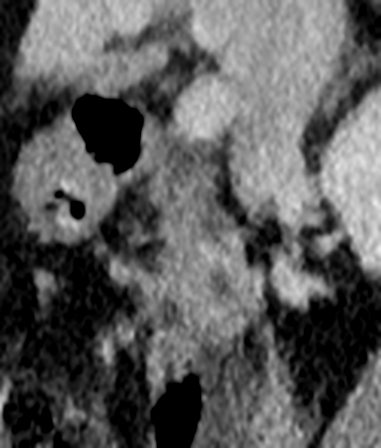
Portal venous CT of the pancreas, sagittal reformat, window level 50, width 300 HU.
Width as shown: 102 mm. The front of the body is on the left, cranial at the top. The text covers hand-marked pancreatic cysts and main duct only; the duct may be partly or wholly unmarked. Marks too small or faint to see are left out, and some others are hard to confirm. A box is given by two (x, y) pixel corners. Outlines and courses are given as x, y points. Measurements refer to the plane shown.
Description: A cyst is seen in the pancreas; it measures about 8 x 4 mm here. It lies about 11 mm from the main duct. The main pancreatic duct is cut across, about 5 mm wide. Outline of the cyst: (166, 298) (173, 301) (176, 305) (176, 318) (169, 327) (165, 325) (163, 318) (164, 301). Position of the main duct: (220, 284).
IMPRESSION: 8 mm cyst in the pancreas. Main duct up to about 5 mm wide where seen.